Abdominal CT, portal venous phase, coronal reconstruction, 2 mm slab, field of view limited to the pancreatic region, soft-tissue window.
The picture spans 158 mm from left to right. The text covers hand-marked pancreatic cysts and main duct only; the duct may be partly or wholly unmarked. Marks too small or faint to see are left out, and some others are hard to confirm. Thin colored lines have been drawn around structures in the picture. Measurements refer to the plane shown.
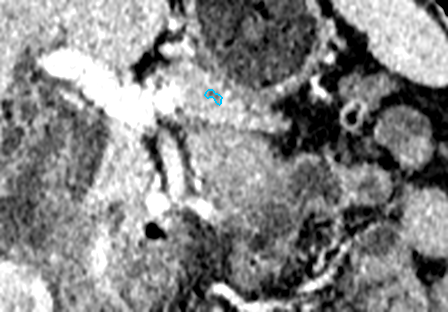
Findings: The structure outlined in blue is the main pancreatic duct. No pancreatic cyst is seen on this plane. The main pancreatic duct is cut across, about 3 mm wide.
Impression: Main duct up to about 3 mm wide where seen.